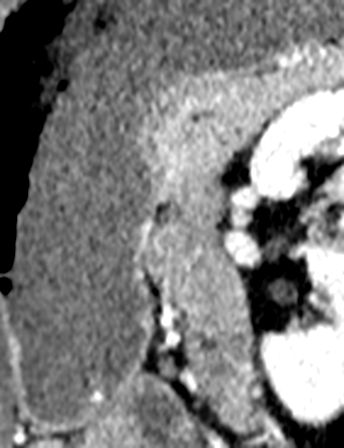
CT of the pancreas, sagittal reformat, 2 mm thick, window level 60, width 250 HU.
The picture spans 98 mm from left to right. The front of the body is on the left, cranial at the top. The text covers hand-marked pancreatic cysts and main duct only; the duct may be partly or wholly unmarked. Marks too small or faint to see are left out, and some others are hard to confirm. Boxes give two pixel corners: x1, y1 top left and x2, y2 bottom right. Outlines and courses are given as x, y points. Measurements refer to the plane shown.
- Cysts: This plane does not pass through a cyst.
- Main duct: The main pancreatic duct is cut across, about 3 mm in diameter.
- Position: Main duct: (196, 117).
- Impression: Main pancreatic duct up to about 3 mm in this view.